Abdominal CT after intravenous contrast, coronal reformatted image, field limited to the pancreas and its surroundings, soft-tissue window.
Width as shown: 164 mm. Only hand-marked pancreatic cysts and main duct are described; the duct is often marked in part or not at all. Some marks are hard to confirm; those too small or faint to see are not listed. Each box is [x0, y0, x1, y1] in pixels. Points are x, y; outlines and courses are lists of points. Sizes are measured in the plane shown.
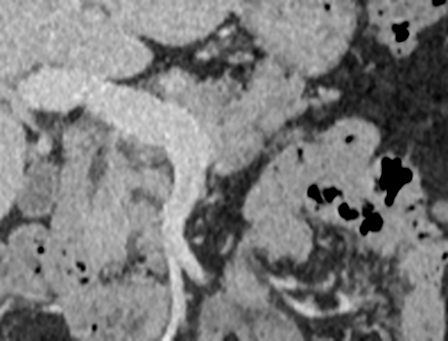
Description: There are two pancreatic cystic lesions in view. From left to right on the picture: The first is about 8 x 5 mm. The second is about 10 by 7 mm. The main duct crosses this plane, about 3 mm wide. First cyst at [117, 142, 137, 159]. Position of the second cyst: [124, 312, 145, 334]. Main duct: (134, 169).
Summary: Two cystic lesions of the pancreas on this image. Main duct up to about 3 mm wide where seen.